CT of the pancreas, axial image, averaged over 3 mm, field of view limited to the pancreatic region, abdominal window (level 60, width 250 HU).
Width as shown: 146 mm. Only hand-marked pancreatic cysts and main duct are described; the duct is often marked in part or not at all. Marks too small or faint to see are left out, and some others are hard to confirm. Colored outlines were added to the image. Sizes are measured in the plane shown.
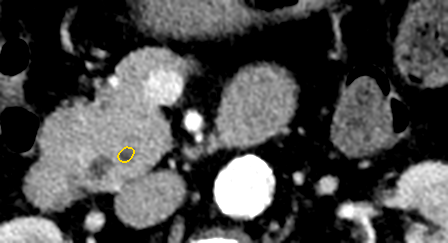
On this image: The yellow outline marks the main pancreatic duct. The main duct crosses this plane, about 4 mm in caliber.
Summary: Main pancreatic duct up to about 4 mm in this view.